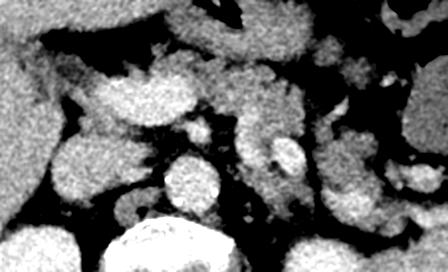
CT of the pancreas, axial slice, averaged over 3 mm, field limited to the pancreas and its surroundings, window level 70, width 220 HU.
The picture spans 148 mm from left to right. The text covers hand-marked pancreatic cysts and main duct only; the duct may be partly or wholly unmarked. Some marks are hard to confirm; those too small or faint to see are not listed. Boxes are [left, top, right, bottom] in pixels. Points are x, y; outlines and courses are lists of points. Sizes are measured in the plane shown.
- Cysts: This slice does not pass through a cyst.
- Main duct: The main pancreatic duct is cut across, about 3 mm in caliber.
- Position: Main duct: (195, 69).
- Impression: Main pancreatic duct up to about 3 mm in this view.